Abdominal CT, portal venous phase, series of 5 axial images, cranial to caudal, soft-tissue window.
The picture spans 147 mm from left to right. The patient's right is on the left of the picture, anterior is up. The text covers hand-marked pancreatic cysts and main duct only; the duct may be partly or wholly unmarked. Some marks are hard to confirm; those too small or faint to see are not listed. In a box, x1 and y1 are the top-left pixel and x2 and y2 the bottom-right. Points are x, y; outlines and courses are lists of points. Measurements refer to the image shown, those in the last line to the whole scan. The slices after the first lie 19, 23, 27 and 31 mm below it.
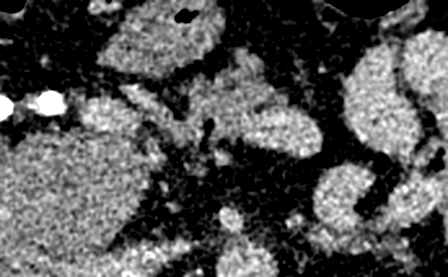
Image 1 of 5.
This slice shows a cyst in the pancreas, about 4 mm. Position of the cyst: (232, 86).
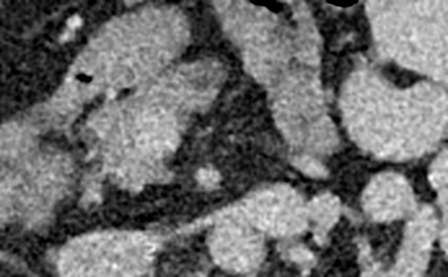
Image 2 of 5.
This slice shows a cyst in the pancreas, about 9 x 8 mm. Cyst at x1=189 y1=64 x2=216 y2=88.
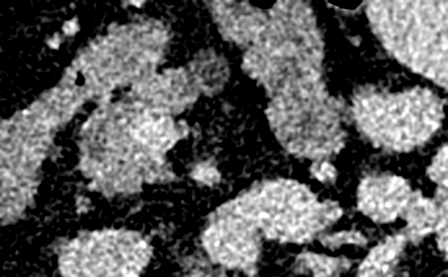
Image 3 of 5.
This slice shows a cyst in the pancreas, about 1.4 x 1.2 cm. Cyst at x1=189 y1=50 x2=226 y2=92.
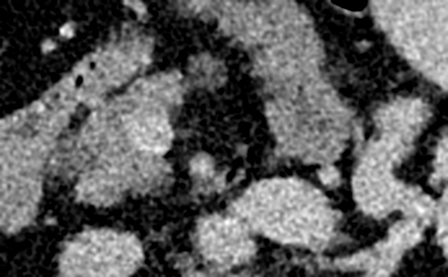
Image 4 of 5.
This slice shows a cyst in the pancreas, about 12 x 11 mm. Position of the cyst: x1=189 y1=53 x2=223 y2=87.
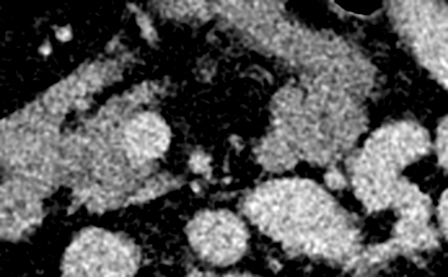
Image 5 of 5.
This slice shows a cyst in the pancreas, about 5 mm. Cyst at (207, 66).
Impression: The largest cyst measures up to 18 mm.